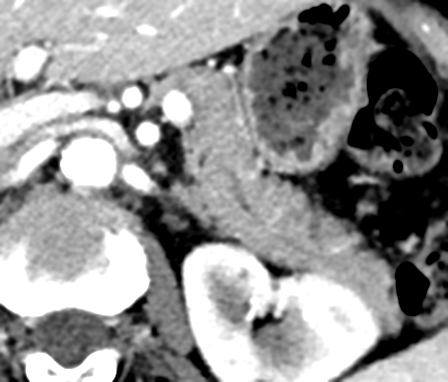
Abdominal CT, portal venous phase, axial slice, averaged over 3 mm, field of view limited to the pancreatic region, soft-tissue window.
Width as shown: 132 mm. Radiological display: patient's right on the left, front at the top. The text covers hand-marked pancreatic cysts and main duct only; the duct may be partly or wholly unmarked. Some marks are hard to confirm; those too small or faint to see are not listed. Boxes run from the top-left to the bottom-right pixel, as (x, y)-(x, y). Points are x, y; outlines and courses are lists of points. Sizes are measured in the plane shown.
The main duct is cut in two separate segments on this slice, about 3 mm in caliber. Course of the first duct segment: (234, 178) (251, 213). Second duct segment at (288, 242).